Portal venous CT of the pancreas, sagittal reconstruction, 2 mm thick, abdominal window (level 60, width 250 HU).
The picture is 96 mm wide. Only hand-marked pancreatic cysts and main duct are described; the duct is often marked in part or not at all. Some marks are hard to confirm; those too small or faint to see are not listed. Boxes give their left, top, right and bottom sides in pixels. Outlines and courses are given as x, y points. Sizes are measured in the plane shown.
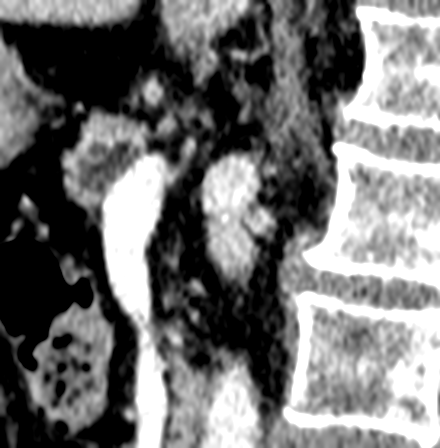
This plane shows a cystic lesion in the pancreas, about 14 by 8 mm. It measures about 15 HU. It comes within 1 mm of the main duct here. The main pancreatic duct is cut across, about 2 mm in diameter. Cyst: left=79, top=142, right=138, bottom=190. Position of the main duct: (96, 146).